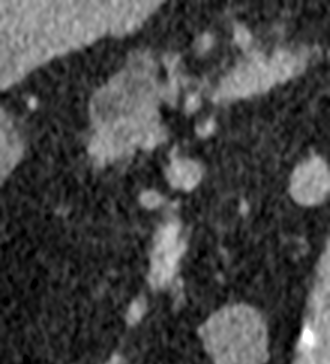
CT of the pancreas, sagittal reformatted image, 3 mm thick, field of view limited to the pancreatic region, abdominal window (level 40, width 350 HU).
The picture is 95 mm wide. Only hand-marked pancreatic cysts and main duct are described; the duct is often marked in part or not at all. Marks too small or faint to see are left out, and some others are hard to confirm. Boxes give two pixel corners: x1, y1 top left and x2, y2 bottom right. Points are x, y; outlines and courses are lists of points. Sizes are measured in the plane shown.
- Cysts: There is a pancreatic cystic lesion, measuring about 9 by 8 mm on this plane.
- Measurements: It measures about -5 HU.
- Position: Cyst at x1=95 y1=95 x2=121 y2=124.
- Impression: Pancreatic cystic lesion.